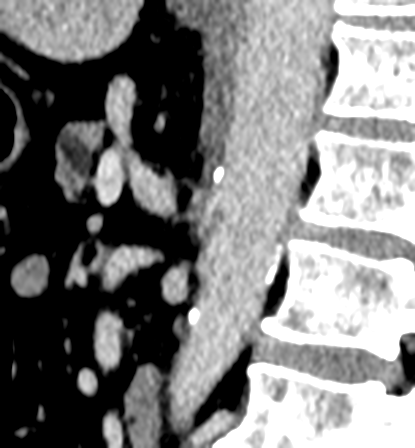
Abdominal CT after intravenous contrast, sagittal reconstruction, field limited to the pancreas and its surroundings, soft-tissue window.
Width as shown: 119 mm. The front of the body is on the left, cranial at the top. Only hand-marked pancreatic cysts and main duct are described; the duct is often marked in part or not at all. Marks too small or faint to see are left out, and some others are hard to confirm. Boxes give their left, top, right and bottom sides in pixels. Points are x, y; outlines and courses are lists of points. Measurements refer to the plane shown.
A cyst is seen in the pancreas; it measures about 13 by 7 mm here. Its attenuation is about 10 HU. Cyst at left=59, top=131, right=90, bottom=173.